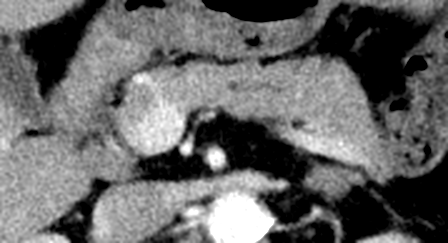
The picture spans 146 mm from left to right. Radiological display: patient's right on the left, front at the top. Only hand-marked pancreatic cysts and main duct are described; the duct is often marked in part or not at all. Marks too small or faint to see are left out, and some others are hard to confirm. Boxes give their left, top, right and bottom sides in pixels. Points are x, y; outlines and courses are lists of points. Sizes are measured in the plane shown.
Portal venous CT of the pancreas, axial slice, 3 mm slab, field of view limited to the pancreatic region, window level 60, width 250 HU.
- Cysts: This slice does not pass through a cyst.
- Main duct: The main pancreatic duct meets this plane in two places, about 2 mm in diameter.
- Position: First duct segment: (233, 85). The second duct segment runs through (261, 85) (277, 89).
- Impression: Main pancreatic duct up to about 2 mm in this view.